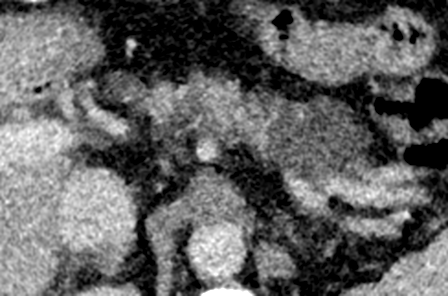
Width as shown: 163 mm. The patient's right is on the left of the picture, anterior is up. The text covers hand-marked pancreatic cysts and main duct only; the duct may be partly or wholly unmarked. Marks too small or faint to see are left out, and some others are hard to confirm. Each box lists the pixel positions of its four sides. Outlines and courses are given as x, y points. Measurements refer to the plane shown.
Abdominal CT after intravenous contrast, axial image, 3 mm thick, window level 50, width 300 HU.
On this image: Three pancreatic cystic lesions are seen on this slice. From left to right on the picture: The first measures about 10 by 8 mm. The second is about 1.4 x 1.0 cm. The third is about 4.2 x 2.9 cm. The attenuation of the third is about 15 HU. First cyst at left=109, top=75, right=130, bottom=99. Second cyst: left=170, top=96, right=202, bottom=127. Position of the third cyst: left=264, top=98, right=374, bottom=179.
Impression: Three pancreatic cysts in this view.